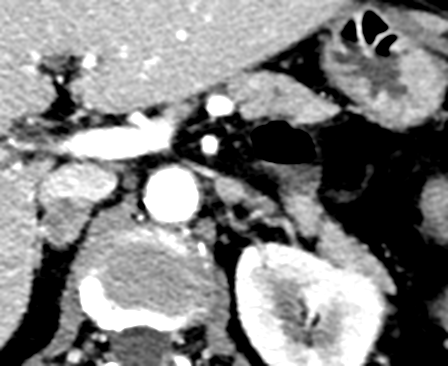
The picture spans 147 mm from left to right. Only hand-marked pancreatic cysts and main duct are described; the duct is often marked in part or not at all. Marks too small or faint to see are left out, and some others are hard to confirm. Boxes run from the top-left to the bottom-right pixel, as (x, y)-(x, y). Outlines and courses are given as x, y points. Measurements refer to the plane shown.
Abdominal CT after intravenous contrast, axial image, averaged over 3 mm, field of view limited to the pancreatic region, window level 60, width 250 HU.
No pancreatic cyst is seen on this slice. The main duct crosses this plane, about 2 mm in caliber. Main duct: (277, 92).